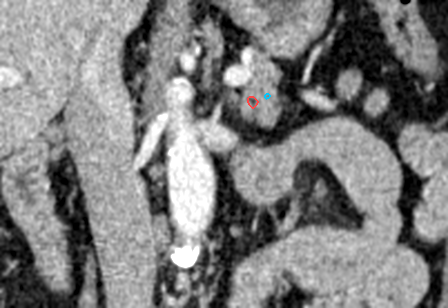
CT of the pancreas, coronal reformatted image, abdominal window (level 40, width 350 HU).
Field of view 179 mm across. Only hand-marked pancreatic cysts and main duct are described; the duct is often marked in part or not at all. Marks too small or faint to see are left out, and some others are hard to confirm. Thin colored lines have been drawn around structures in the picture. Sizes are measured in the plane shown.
- Outlines: The structure outlined in red is a cystic lesion of the pancreas.
- Cysts: Pancreatic cystic lesion, about 4 mm in this plane.
- Impression: 4 mm cystic lesion in the pancreas.